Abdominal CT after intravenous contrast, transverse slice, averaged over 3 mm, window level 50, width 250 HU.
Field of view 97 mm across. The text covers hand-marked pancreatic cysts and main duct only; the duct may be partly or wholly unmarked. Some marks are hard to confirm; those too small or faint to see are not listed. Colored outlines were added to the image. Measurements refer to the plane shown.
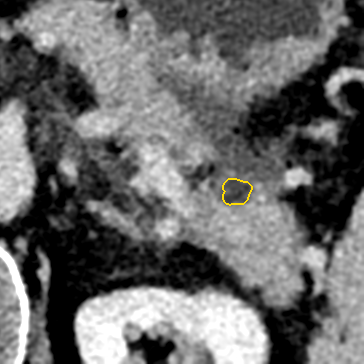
- Outlines: The yellow outline marks a pancreatic cyst.
- Cysts: There is a pancreatic cyst, measuring about 8 x 7 mm on this slice.
- Impression: Pancreatic cyst.